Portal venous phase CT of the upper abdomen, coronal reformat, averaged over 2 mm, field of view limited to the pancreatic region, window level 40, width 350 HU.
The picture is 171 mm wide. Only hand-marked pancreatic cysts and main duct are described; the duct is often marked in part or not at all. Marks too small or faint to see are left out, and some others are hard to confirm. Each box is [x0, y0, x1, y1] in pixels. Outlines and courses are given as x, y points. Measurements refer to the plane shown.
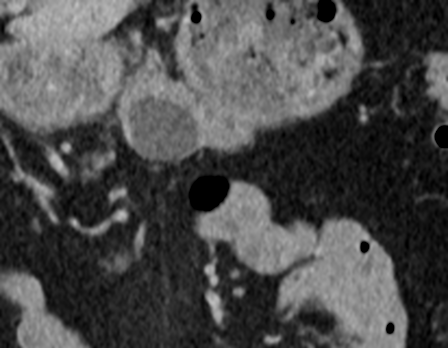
This plane shows a cyst in the pancreas, about 30 x 25 mm. Its attenuation is about 5 HU. Cyst: [126, 92, 198, 162].